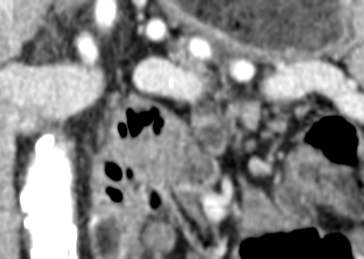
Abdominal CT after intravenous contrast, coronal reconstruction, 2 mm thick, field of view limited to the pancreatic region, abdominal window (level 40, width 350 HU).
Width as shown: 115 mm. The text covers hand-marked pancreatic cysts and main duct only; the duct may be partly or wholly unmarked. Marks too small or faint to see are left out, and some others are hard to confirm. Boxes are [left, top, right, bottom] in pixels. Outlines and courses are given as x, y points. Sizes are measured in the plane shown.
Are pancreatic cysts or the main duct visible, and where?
There is a pancreatic cystic lesion, measuring about 8 x 3 mm on this plane. Cyst at [197, 129, 220, 138].